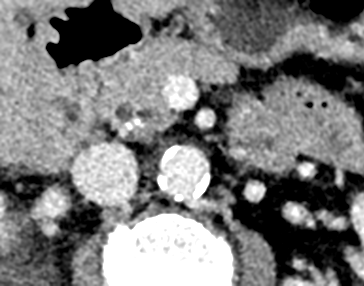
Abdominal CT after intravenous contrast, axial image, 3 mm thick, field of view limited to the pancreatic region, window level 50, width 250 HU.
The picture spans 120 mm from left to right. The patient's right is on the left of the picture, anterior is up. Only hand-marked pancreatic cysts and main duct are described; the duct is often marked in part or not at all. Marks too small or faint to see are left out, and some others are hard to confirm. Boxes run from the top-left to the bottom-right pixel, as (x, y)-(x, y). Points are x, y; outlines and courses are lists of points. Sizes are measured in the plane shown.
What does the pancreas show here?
A cyst is seen in the pancreas; it measures about 5 mm here. The distance from it to the main pancreatic duct is about 6 mm. The main pancreatic duct is cut across, about 2 mm wide. Cyst: (137, 108)-(152, 120). Main duct: (146, 85).